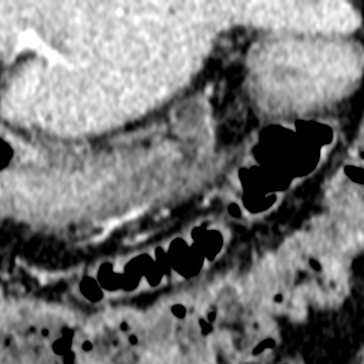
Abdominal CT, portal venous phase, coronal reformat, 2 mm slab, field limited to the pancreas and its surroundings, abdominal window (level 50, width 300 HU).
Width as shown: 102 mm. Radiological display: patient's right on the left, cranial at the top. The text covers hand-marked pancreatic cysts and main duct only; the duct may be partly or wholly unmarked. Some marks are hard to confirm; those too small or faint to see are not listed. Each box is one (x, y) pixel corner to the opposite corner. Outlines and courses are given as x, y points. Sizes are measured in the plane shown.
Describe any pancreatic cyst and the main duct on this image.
A cystic lesion is seen in the pancreas; it measures about 14 x 9 mm here. The edge of the cyst runs through 186,106 200,108 202,118 201,125 198,128 190,128 184,133 196,141 196,150 193,154 187,154 174,147 175,141 183,133 173,126 177,120 176,112 178,108.